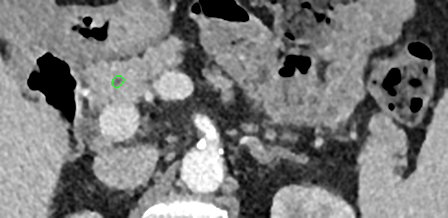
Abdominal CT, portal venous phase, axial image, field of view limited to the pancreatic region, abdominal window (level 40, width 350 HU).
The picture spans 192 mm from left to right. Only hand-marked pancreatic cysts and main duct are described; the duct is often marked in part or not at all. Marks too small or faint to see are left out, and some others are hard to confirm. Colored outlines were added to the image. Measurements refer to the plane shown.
The structure outlined in green is the main pancreatic duct. This slice does not pass through a cyst. The main duct crosses this plane, about 3 mm in diameter.